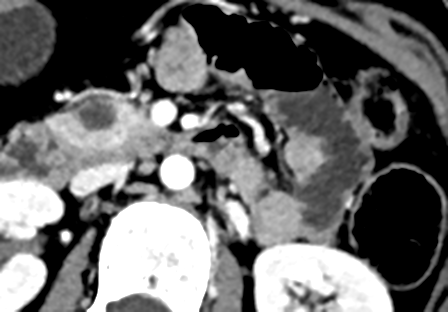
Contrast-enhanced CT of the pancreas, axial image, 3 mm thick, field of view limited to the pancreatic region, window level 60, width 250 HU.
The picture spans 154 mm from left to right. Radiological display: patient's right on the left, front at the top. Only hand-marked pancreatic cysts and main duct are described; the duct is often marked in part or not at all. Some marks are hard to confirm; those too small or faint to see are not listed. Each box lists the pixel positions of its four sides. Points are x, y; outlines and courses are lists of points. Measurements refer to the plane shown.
- Cysts: Pancreatic cystic lesion, about 13 x 10 mm in this plane.
- Position: The edge of the cyst runs through (93, 103) (101, 103) (110, 105) (112, 107) (114, 112) (114, 120) (109, 126) (99, 129) (90, 129) (82, 123) (79, 117) (80, 111) (84, 107).
- Impression: Cystic lesion in the pancreas.